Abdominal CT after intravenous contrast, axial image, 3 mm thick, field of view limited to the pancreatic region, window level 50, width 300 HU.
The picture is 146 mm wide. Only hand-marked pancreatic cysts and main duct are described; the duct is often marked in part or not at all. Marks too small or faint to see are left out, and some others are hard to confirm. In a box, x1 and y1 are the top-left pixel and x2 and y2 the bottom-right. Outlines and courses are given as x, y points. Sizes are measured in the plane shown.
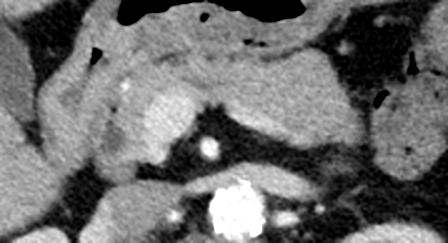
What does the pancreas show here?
This slice does not pass through a cyst. The main duct crosses this plane, about 3 mm in diameter. Main duct at (199, 84).